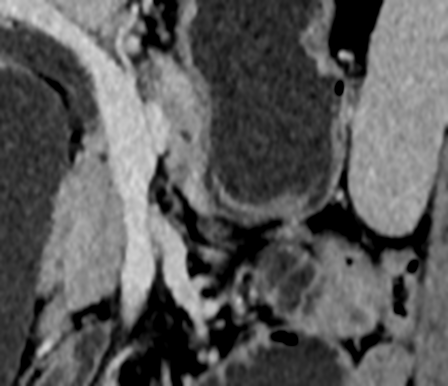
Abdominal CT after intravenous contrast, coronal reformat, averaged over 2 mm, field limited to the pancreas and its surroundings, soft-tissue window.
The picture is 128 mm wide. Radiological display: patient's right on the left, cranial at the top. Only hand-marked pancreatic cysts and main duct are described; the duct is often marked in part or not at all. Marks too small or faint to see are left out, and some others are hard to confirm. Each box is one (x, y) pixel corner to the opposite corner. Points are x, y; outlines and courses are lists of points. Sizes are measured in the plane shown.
The main pancreatic duct meets this plane in two places, about 2 mm wide. First duct segment: (103, 158). Second duct segment: (185, 134).